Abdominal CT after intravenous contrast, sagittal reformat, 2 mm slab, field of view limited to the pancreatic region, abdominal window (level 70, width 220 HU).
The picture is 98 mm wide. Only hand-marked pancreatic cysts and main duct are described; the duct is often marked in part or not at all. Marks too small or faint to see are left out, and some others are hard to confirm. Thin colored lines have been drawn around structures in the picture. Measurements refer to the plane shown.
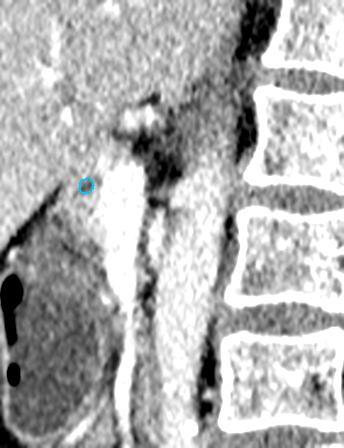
The structure outlined in blue is the main pancreatic duct. No pancreatic cyst is seen on this plane. The main duct crosses this plane, about 3 mm in diameter.